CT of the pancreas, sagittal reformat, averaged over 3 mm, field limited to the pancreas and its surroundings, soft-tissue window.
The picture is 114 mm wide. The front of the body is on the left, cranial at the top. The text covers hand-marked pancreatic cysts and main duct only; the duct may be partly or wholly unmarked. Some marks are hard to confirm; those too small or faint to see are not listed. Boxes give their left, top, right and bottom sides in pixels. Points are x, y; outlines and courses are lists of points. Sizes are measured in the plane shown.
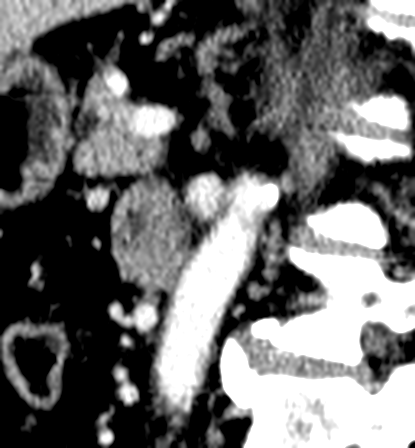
- Cysts: Pancreatic cyst, about 7 by 6 mm in this plane.
- Position: Cyst: left=75, top=110, right=97, bottom=135.
- Impression: 7 mm cyst in the pancreas.